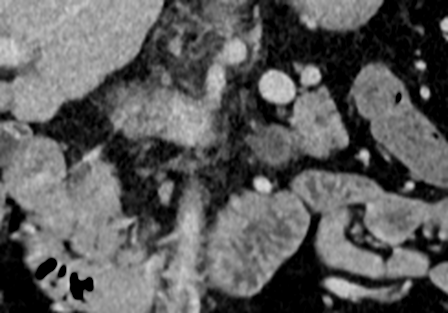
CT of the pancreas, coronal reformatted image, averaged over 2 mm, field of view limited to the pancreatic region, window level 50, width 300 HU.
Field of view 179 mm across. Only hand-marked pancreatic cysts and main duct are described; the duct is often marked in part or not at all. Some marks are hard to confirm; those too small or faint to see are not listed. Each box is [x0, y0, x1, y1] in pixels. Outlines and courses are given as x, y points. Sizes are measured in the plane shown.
Findings: This plane shows a cystic lesion in the pancreas, about 22 x 14 mm. The main pancreatic duct is cut across, about 4 mm wide. The edge of the cyst runs through 258,125 263,127 269,127 281,132 286,141 290,145 298,144 301,147 301,150 284,161 263,161 258,157 256,153 256,148 253,144 255,134 253,128. Main duct: (319, 119).
IMPRESSION: Pancreatic cystic lesion. Main duct up to about 4 mm wide where seen.